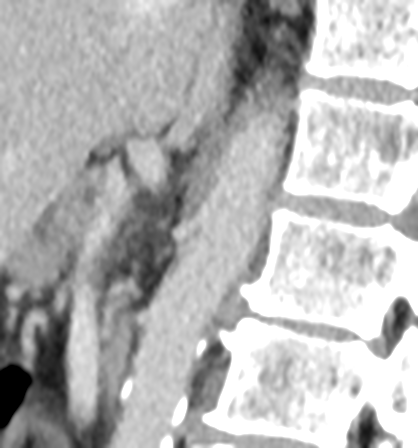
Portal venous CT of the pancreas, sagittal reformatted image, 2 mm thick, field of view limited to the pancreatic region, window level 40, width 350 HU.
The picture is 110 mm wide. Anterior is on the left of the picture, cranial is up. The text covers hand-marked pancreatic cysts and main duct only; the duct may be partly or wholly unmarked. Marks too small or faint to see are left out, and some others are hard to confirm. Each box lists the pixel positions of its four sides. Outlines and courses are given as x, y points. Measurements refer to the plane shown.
- Cysts: No pancreatic cyst is seen on this plane.
- Main duct: The main duct crosses this plane, about 4 mm wide.
- Position: Main duct at (88, 198).
- Impression: Main pancreatic duct up to about 4 mm in this view.